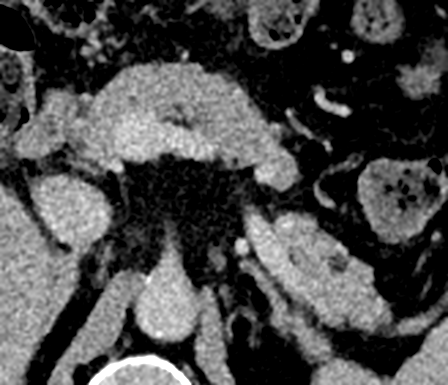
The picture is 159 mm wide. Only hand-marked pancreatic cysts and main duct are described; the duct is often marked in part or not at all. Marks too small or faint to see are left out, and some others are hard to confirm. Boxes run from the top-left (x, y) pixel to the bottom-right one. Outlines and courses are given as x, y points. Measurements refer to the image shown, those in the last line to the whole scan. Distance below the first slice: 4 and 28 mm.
Contrast-enhanced CT of the pancreas, 3 axial slices from top to bottom, soft-tissue window.
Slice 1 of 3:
This slice shows a cyst in the pancreas, about 8 mm. Outline of the cyst: 335,253 340,253 348,261 346,269 342,273 334,274 331,272 328,266 328,258.
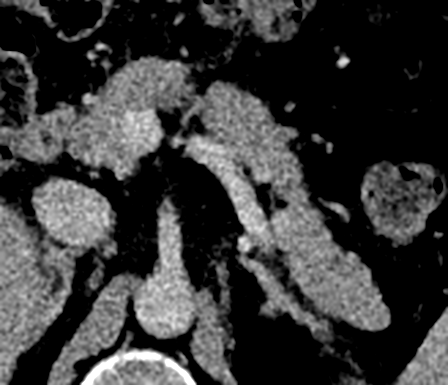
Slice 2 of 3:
Pancreatic cyst, about 4 mm in this plane. Cyst: (337, 261).
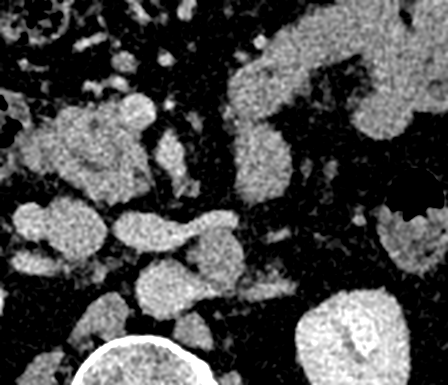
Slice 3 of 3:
This slice shows a cyst in the pancreas, about 4 mm. Position of the cyst: (93, 124).
Conclusion: Two pancreatic cysts; the largest measures up to 10 mm.